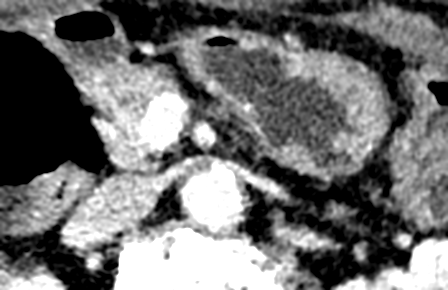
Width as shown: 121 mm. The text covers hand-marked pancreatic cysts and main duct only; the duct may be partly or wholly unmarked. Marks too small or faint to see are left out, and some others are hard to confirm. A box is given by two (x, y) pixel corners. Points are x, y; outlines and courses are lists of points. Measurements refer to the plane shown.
CT of the pancreas, transverse slice, field limited to the pancreas and its surroundings, abdominal window (level 60, width 250 HU).
Findings: This slice does not pass through a cyst. The main pancreatic duct is cut across, about 2 mm wide. Main duct: (121, 101).
Impression: Main pancreatic duct up to about 2 mm in this view.